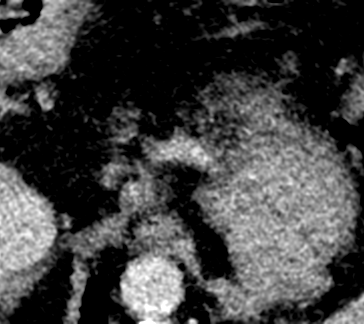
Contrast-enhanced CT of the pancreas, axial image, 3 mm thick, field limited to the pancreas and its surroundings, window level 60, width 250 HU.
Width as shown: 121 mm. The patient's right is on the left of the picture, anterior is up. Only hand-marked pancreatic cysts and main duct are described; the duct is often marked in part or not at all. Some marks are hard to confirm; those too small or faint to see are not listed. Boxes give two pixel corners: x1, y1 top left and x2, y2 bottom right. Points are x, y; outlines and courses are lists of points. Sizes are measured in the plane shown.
{"cysts": "There are two pancreatic cystic lesions in view. From left to right on the picture: The first is about 9 by 8 mm. The second measures about 3 mm.", "position": "Outline of the first cyst: 119,112 129,116 135,122 135,127 127,134 116,135 110,129 110,119. Position of the second cyst: (267, 132).", "impression": "Two cystic lesions of the pancreas on this image."}